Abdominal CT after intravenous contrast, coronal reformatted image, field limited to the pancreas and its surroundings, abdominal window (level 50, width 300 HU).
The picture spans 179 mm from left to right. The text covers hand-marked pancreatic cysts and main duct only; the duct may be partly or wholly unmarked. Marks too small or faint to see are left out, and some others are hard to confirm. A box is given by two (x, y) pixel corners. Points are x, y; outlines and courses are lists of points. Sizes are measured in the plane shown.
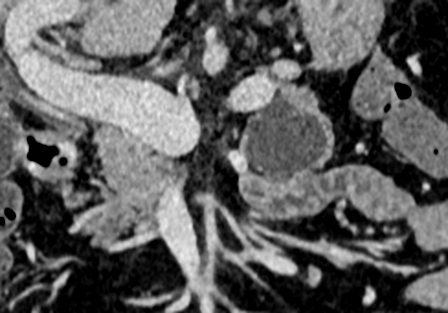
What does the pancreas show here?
This plane shows a cystic lesion in the pancreas, about 33 by 30 mm. Its attenuation is about 5 HU. The main duct crosses this plane, about 3 mm wide. Cyst: (245, 98)-(326, 178). Position of the main duct: (131, 149).